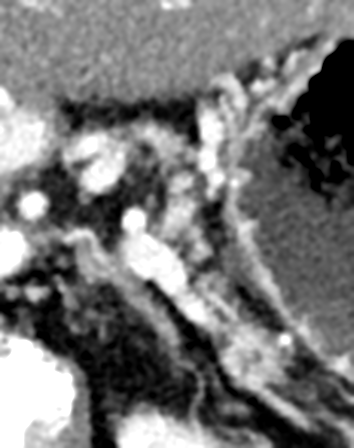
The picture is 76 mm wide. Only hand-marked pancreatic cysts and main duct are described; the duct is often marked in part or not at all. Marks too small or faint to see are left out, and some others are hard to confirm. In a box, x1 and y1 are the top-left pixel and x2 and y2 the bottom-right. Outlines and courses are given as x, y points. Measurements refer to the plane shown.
CT of the pancreas, axial slice, 3 mm thick, field limited to the pancreas and its surroundings, abdominal window (level 50, width 250 HU).
On this image: No pancreatic cyst is seen on this slice. The main pancreatic duct is cut across, about 2 mm in caliber. Main duct: (255, 356).
Conclusion: Main pancreatic duct up to about 2 mm in this view.